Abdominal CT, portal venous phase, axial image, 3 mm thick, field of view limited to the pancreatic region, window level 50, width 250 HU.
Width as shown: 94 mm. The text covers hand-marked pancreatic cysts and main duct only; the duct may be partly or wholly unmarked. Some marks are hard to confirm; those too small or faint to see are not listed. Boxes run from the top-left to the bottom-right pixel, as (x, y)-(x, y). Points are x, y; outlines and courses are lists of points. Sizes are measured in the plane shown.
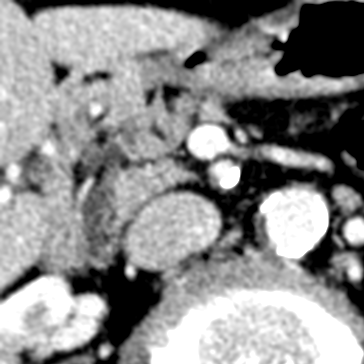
Findings: This slice shows two cysts in the pancreas. They are listed from left to right on the picture. The first measures about 14 x 6 mm. The second measures about 8 by 4 mm. Outline of the first cyst: (96, 196) (105, 198) (109, 212) (104, 224) (102, 238) (96, 248) (91, 248) (86, 239) (85, 217) (90, 200). Outline of the second cyst: (110, 147) (116, 148) (122, 154) (123, 158) (121, 161) (93, 161) (93, 155).
Impression: Two cystic lesions of the pancreas on this image.